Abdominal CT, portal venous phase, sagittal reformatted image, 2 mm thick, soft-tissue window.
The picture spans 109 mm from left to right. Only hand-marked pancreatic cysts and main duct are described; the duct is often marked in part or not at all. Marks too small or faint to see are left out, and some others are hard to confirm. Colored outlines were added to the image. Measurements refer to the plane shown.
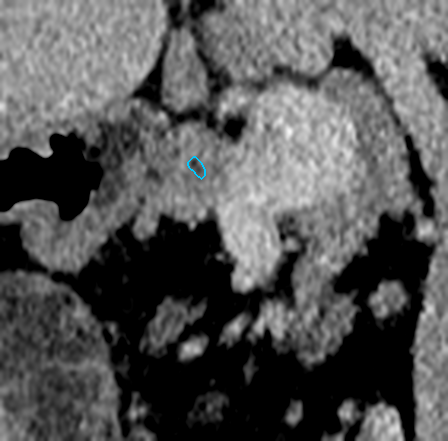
- Outlines: The blue outline marks the main pancreatic duct.
- Cysts: This plane does not pass through a cyst.
- Main duct: The main duct crosses this plane, about 3 mm in diameter.
- Impression: Main duct up to about 3 mm wide where seen.